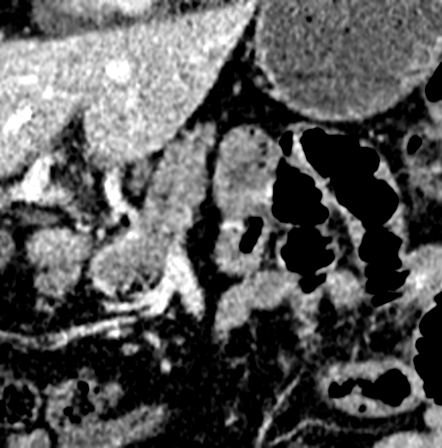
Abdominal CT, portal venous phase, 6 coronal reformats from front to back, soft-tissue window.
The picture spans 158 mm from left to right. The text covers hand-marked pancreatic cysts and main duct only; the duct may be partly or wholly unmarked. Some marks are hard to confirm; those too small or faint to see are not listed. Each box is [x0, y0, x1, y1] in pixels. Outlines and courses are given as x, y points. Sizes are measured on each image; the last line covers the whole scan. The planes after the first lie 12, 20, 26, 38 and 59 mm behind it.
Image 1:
This plane does not pass through a cyst. The main duct crosses this plane, about 3 mm in caliber. Main duct at (169, 186).
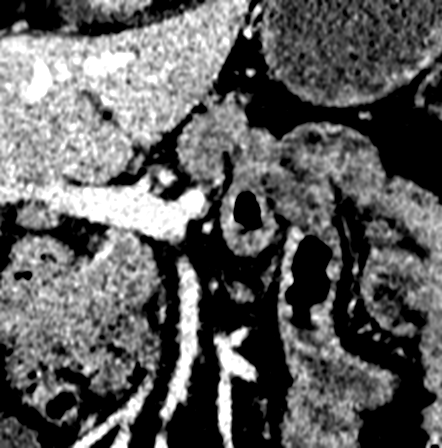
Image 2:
This plane does not pass through a cyst. The main duct crosses this plane, about 3 mm wide. Main duct at (205, 134).
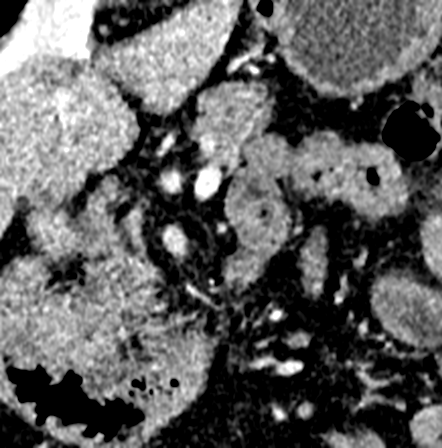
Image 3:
The main duct can be followed for about 9 mm on this plane, about 3 mm in caliber. The main duct runs through 227,126 229,111.
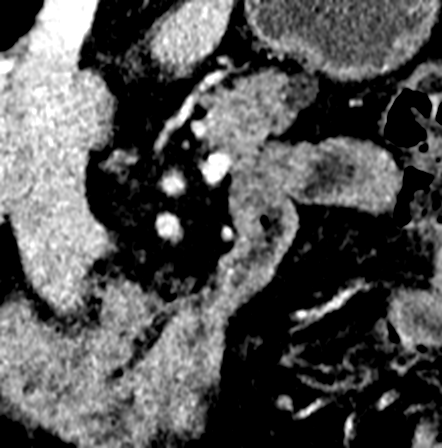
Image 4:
Pancreatic cystic lesion, about 1.5 x 1.1 cm in this plane. It measures about 0 HU. The main duct crosses this plane, about 2 mm in diameter. Outline of the cyst: 304,71 314,76 318,91 310,100 305,102 301,101 296,105 295,108 291,108 285,103 289,81 297,73. Main duct: (241, 125).
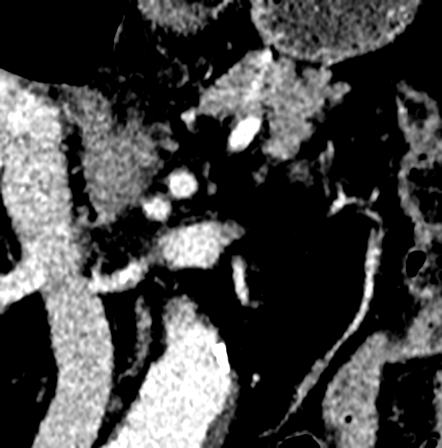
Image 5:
No pancreatic cyst is seen on this plane. The main pancreatic duct is cut across, about 2 mm wide. Position of the main duct: (293, 97).
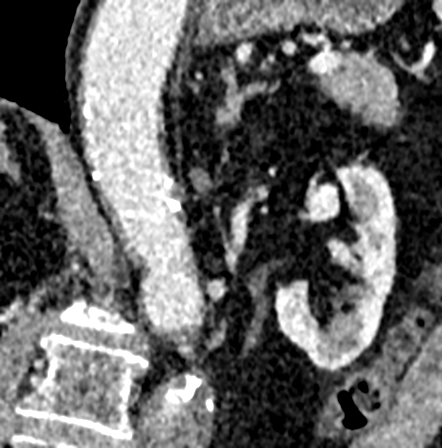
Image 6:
Pancreatic cystic lesion, about 5 mm in this plane. Position of the cyst: [333, 64, 345, 76].
Conclusion: Two pancreatic cysts; the largest measures up to 16 mm. The main duct measures up to about 3 mm.